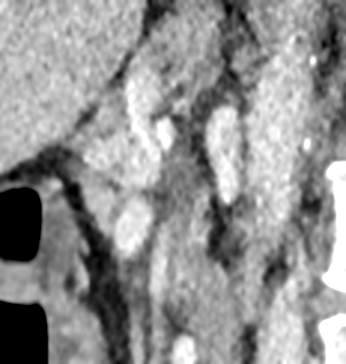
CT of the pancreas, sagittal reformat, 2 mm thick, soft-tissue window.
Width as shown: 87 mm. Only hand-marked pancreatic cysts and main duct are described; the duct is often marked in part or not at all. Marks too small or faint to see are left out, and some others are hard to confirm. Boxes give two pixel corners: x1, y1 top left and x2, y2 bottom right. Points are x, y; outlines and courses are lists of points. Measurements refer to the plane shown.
This plane shows two cystic lesions in the pancreas. From left to right on the picture: The first is about 7 by 6 mm. The second is about 20 x 13 mm. The second measures about 30 HU. The second lies about 7 mm from the main duct. The main duct crosses this plane, about 3 mm wide. First cyst: x1=64 y1=150 x2=86 y2=177. Outline of the second cyst: 180,144 186,144 191,151 181,159 182,162 185,164 202,163 205,173 210,179 194,192 194,200 187,207 191,215 188,220 181,219 177,213 166,216 155,215 153,199 147,192 160,176 163,156. Main duct: (113, 185).